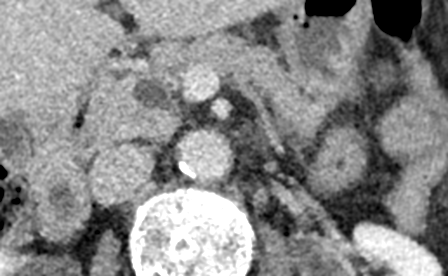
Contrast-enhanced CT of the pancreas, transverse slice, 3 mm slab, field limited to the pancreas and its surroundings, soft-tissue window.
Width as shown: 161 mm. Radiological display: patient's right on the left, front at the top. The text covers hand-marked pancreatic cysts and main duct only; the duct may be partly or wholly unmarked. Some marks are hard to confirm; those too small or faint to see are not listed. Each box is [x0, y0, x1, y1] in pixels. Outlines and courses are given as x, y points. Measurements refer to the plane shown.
Findings: Pancreatic cyst, about 16 by 12 mm in this plane. Its attenuation is about 10 HU. The edge of the cyst runs through 143,78 161,79 166,86 166,94 171,104 169,109 147,108 131,95 131,91 136,82 139,79.
IMPRESSION: Pancreatic cyst, up to 16 mm.